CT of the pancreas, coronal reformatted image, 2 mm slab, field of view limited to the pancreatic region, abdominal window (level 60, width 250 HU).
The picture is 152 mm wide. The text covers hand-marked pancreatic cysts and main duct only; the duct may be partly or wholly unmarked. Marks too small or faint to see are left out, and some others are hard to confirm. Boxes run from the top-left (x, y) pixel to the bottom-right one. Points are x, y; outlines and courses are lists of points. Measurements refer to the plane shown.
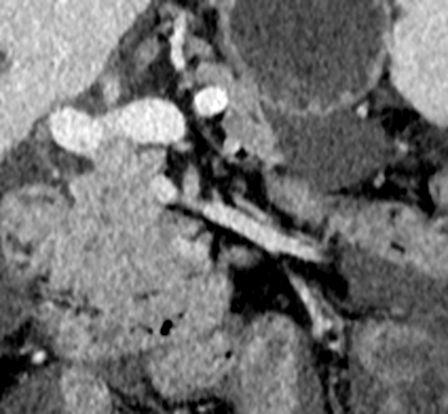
The main duct crosses this plane, about 2 mm wide. Main duct: (252, 115).